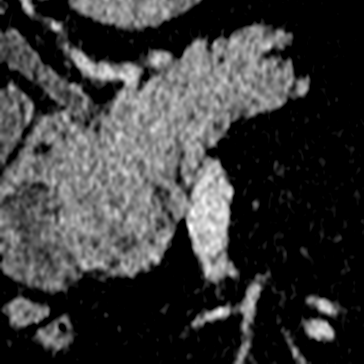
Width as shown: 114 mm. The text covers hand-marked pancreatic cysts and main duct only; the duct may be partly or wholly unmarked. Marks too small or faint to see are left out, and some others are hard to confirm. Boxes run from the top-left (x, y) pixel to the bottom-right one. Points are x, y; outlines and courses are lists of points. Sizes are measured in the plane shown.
Contrast-enhanced CT of the pancreas, coronal reformat, field limited to the pancreas and its surroundings, window level 60, width 250 HU.
FINDINGS: This plane shows three cystic lesions in the pancreas. From left to right on the picture: The first is about 5 mm. The second is about 4 mm. The third measures about 4 mm. First cyst at (115, 202). Second cyst: (191, 115). Position of the third cyst: (218, 126).
Summary: Three pancreatic cysts in this view.